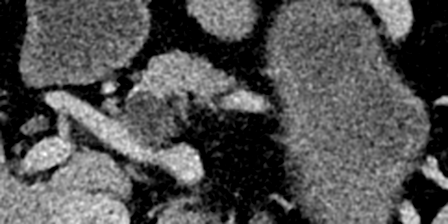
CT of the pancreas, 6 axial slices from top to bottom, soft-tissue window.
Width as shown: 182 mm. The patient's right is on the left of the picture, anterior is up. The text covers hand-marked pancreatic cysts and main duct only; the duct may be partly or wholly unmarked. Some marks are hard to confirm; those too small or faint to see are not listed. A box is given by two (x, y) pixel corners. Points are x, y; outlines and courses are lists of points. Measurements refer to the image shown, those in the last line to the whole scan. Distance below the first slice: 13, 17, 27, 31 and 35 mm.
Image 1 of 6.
A cyst is seen in the pancreas; it measures about 2.4 x 1.8 cm here. Cyst at (124, 90)-(169, 146).
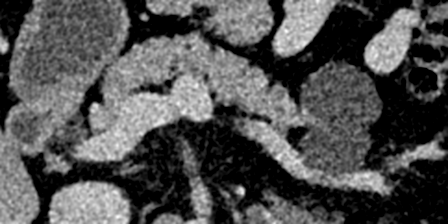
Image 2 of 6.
There is a pancreatic cyst, measuring about 47 x 32 mm on this slice. Its attenuation is about 5 HU. Cyst: (299, 61)-(380, 175).
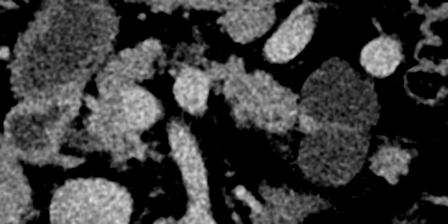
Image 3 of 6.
Pancreatic cyst, about 53 x 33 mm in this plane. Cyst at (297, 57)-(379, 185).
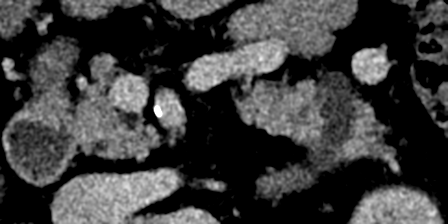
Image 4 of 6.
This slice shows a cyst in the pancreas, about 4.1 x 1.5 cm. Position of the cyst: (310, 71)-(356, 170).
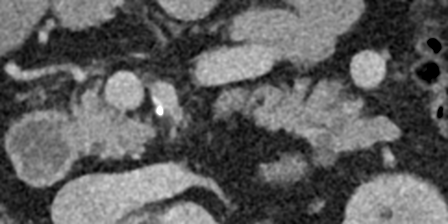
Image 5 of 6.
A single pancreatic lesion appears as three separate cystic areas that join on other planes. They are listed from left to right, the upper first where one lies above another. The first is about 5 mm. The second is about 6 x 4 mm. The third measures about 24 x 9 mm. Position of the first part: (332, 86). Second part: (327, 100)-(341, 108). The edge of the third part runs through (342, 114) (346, 116) (342, 130) (332, 138) (329, 146) (329, 148) (335, 154) (335, 158) (332, 163) (328, 166) (318, 165) (314, 162) (313, 159) (317, 148) (317, 138) (319, 135) (326, 133) (330, 129) (334, 120).
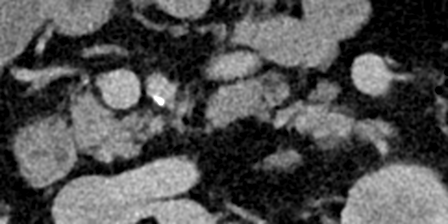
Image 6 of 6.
This slice shows a cyst in the pancreas, about 7 x 6 mm. Cyst: (318, 135)-(333, 149).
IMPRESSION: Two cystic lesions of the pancreas, the largest 54 mm.